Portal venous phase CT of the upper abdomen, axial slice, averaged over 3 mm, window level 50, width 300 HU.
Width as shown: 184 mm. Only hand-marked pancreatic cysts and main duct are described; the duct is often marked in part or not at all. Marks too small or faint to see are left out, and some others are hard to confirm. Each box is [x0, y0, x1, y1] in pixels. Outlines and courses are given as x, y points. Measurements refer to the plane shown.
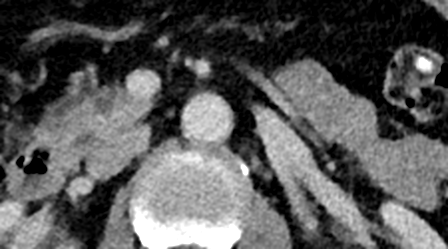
This slice does not pass through a cyst. The main duct crosses this plane, about 5 mm wide. Main duct: (83, 139).